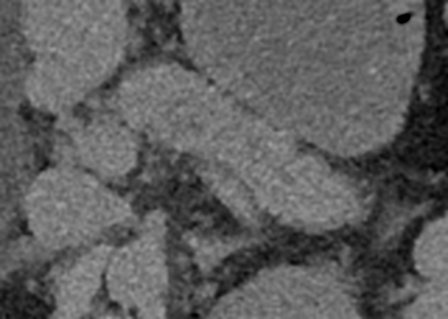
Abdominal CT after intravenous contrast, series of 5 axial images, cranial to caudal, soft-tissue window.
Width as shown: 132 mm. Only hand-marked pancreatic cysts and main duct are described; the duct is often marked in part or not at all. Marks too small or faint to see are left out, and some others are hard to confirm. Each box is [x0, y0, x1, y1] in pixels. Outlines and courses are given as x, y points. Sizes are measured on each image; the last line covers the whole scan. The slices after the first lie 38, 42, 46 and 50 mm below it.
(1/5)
This slice does not pass through a cyst. The main duct crosses this plane, about 2 mm in diameter. Main duct at (287, 179).
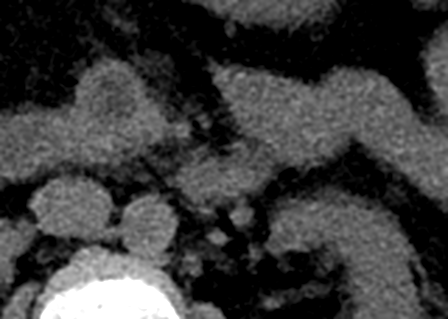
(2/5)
There is a pancreatic cystic lesion, measuring about 15 x 12 mm on this slice. It measures about 0 HU, against about 20 HU in the tissue around it. Position of the cyst: [96, 73, 137, 119].
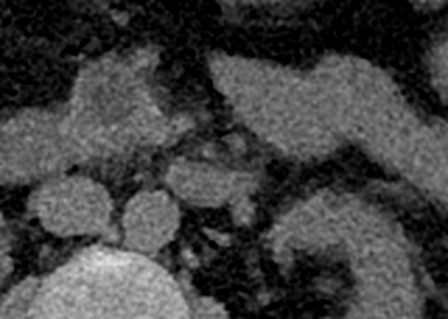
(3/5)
Pancreatic cystic lesion, about 19 by 16 mm in this plane. Cyst: [78, 67, 138, 125].
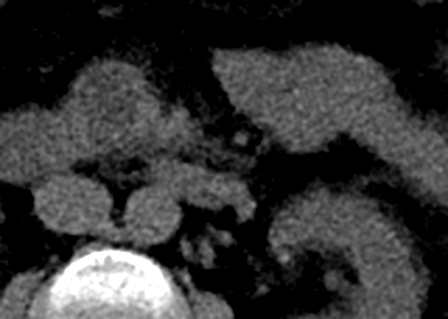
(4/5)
This slice shows a cystic lesion in the pancreas, about 20 x 16 mm. Cyst at [78, 71, 139, 129].
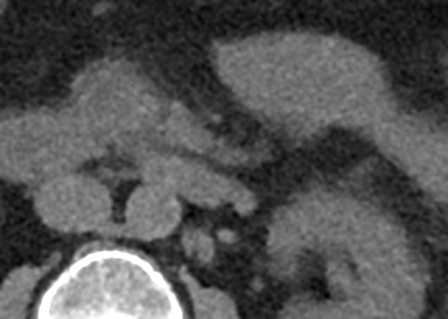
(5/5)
Pancreatic cystic lesion, about 1.3 x 1.1 cm in this plane. Cyst: [78, 74, 120, 109].
Impression: One cystic lesion in the pancreas, 24 mm.